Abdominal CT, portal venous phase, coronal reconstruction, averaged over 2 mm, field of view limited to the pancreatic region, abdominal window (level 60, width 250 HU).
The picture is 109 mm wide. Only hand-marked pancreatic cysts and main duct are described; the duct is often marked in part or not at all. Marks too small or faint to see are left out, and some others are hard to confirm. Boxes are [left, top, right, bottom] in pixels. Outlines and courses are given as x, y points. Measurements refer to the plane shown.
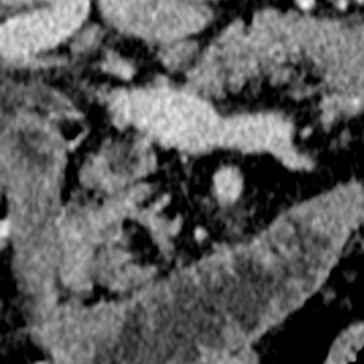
On this image: Pancreatic cystic lesion, about 10 by 8 mm in this plane. Its attenuation is about 10 HU. Outline of the cyst: 124,147 132,149 138,158 137,165 131,173 124,175 113,173 109,169 106,161 113,153.
Summary: Pancreatic cystic lesion.